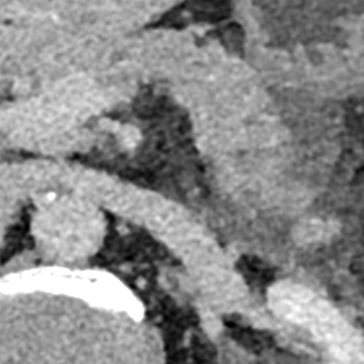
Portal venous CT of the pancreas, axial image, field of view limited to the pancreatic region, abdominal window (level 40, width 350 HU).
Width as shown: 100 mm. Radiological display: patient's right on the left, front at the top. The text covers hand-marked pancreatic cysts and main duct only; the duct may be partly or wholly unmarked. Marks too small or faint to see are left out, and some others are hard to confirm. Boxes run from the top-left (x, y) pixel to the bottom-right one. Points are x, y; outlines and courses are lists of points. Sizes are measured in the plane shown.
The main duct crosses this plane, about 3 mm in diameter. Main duct: (116, 57).